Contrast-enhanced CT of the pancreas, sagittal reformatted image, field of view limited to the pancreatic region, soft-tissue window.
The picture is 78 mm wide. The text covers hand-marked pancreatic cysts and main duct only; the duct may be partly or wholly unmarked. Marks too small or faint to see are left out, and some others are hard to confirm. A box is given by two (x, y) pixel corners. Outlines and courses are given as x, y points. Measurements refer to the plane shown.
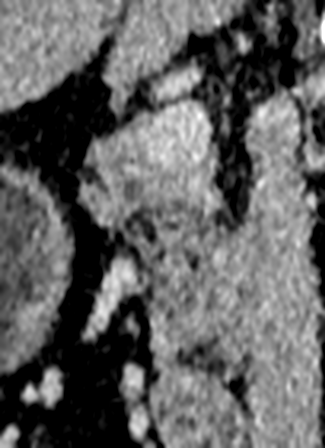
There is a pancreatic cystic lesion, measuring about 4 mm on this plane. The main pancreatic duct is cut across, about 3 mm in caliber. Position of the cyst: (160, 253). Position of the main duct: (129, 188).